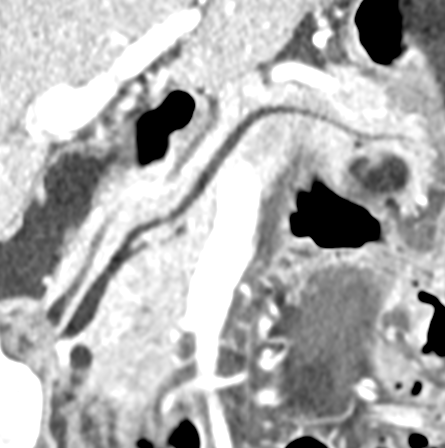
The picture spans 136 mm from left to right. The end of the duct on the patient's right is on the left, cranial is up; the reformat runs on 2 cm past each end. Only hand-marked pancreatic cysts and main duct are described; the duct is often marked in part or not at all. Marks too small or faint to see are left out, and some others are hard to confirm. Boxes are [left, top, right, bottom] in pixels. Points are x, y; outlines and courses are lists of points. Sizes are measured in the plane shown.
Abdominal CT, portal venous phase, curved planar reformat along the main pancreatic duct, soft-tissue window.
This reformat shows a cyst in the pancreas, about 1.9 x 1.3 cm. On the reformat it is in the right third, caudal to the duct. It measures about 15 HU. It lies about 3 mm from the main duct. The main pancreatic duct can be followed for about 110 mm in one stretch, and two shorter segments are also cut; it is 2 to 6 mm in caliber. Cyst: [347, 157, 408, 199]. First duct segment: (82, 356). The second duct segment runs through 66,335 107,273 150,224 207,174 248,122 323,117. The third duct segment runs through 331,121 354,133 380,136.